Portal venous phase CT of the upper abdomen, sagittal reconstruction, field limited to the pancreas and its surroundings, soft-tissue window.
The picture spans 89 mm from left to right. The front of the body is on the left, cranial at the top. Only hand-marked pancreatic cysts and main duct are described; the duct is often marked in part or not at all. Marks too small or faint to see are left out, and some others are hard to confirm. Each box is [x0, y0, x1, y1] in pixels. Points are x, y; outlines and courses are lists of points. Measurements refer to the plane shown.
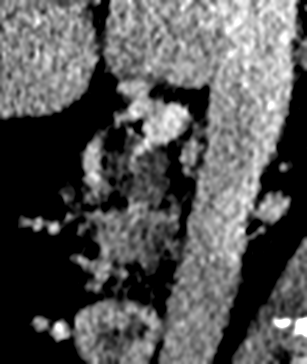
Description: Pancreatic cyst, about 7 by 5 mm in this plane. Position of the cyst: [103, 193, 127, 209].
Impression: Pancreatic cyst.